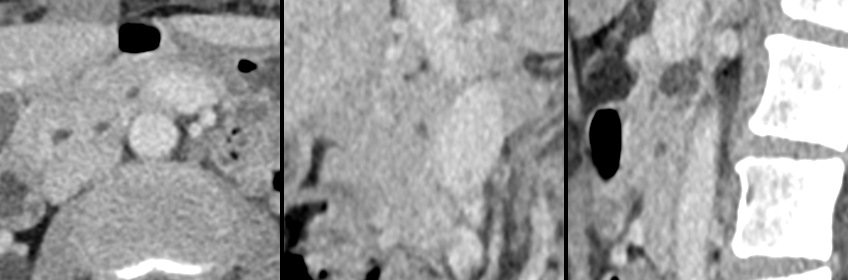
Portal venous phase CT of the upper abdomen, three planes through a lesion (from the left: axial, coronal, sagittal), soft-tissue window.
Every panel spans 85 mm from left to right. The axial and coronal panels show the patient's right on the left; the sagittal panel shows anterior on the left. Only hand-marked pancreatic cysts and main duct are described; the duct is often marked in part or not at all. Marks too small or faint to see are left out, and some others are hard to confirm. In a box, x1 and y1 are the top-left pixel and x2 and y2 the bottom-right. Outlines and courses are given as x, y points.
{"lesion": "Pancreatic cystic lesion, seen in three planes. Dimensions on these planes: 4 (transverse) x 4 (AP) x 6 (craniocaudal) mm. One further cystic lesion is also in view.", "main duct": "The main pancreatic duct is visible on the coronal and sagittal panels, about 3 mm in diameter.", "position": "Cyst on the axial panel: (132, 92). Cyst on the coronal panel at x1=414 y1=120 x2=426 y2=137. Position of the cyst on the sagittal panel: x1=654 y1=139 x2=666 y2=157.", "impression": "Pancreatic cystic lesion, up to 6 mm."}